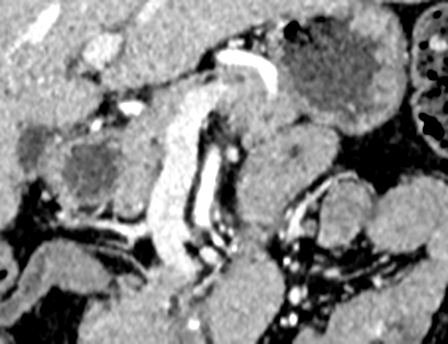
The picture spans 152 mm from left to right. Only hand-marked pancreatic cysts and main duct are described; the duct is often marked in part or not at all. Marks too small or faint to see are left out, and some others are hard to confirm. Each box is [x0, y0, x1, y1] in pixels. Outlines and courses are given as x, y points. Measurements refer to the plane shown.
Abdominal CT after intravenous contrast, coronal reformat, field of view limited to the pancreatic region, window level 50, width 250 HU.
On this image: No pancreatic cyst is seen on this plane. The main pancreatic duct meets this plane in two places, about 3 mm in diameter. First duct segment at (154, 142). Second duct segment: (267, 117).
IMPRESSION: Main duct up to about 3 mm wide where seen.